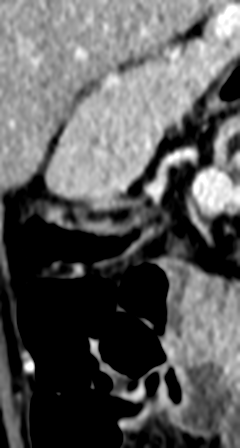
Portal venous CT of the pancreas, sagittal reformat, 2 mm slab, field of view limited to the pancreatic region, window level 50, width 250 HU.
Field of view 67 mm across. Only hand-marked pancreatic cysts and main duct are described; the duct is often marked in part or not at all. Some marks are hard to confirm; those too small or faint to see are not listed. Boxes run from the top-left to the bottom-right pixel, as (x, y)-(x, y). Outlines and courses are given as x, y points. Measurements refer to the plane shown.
- Cysts: No pancreatic cyst is seen on this plane.
- Main duct: The main pancreatic duct runs in this plane for about 7 mm, about 2 mm in diameter.
- Position: The main duct runs through (90, 150) (95, 140).
- Impression: Main pancreatic duct up to about 2 mm in this view.